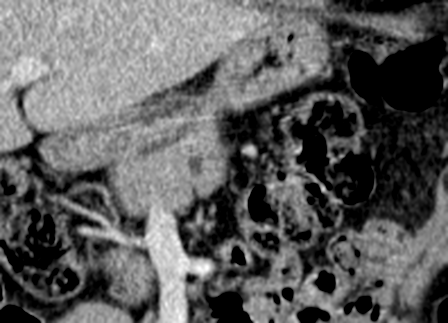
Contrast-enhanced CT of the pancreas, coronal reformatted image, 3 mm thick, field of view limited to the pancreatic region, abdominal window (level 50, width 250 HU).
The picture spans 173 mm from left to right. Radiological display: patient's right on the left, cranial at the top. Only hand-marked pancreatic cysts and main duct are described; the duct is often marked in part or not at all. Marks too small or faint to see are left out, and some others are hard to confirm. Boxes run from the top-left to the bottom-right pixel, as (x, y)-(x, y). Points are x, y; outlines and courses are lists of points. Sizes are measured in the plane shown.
FINDINGS: There is a pancreatic cystic lesion, measuring about 8 x 6 mm on this plane. It lies about 8 mm from the main duct. The main duct can be followed for about 25 mm on this plane, about 3 mm in caliber. Cyst: (188, 156)-(201, 174). Course of the main duct: (141, 152) (167, 141) (185, 129).
Conclusion: 8 mm cystic lesion in the pancreas. Main pancreatic duct up to about 3 mm in this view.